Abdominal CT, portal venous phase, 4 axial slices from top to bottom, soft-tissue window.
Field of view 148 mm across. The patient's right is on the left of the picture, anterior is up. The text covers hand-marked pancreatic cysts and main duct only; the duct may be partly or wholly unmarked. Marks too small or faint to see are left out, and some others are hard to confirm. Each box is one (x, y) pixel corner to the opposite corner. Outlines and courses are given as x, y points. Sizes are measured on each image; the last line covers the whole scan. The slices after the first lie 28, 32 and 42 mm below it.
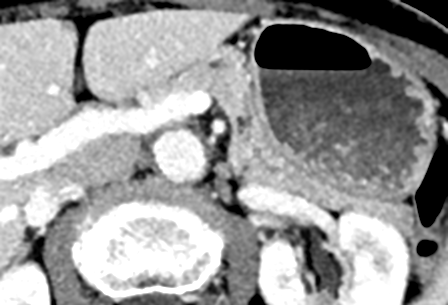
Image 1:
There is a pancreatic cyst, measuring about 6 by 4 mm on this slice. The main duct is cut in two separate segments on this slice, 2 to 4 mm in diameter. Cyst at (237, 117) to (250, 132). First duct segment: (215, 64). The second duct segment runs through 257,150 272,169.
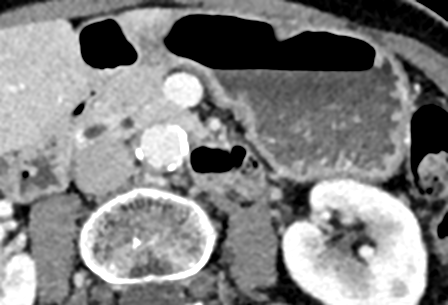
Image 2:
No pancreatic cyst is seen on this slice. The main pancreatic duct is cut across, about 4 mm in caliber. Position of the main duct: (127, 123).
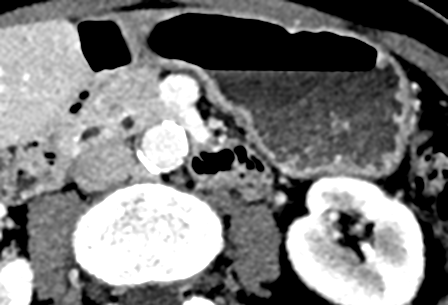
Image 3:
No pancreatic cyst is seen on this slice. The main pancreatic duct is cut across, about 4 mm in caliber. Main duct: (127, 123).
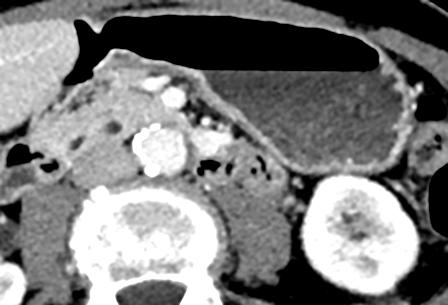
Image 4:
No pancreatic cyst is seen on this slice. The main duct crosses this plane, about 4 mm in diameter. Main duct at (113, 128).
Summary: Pancreatic cyst, up to 9 mm. The main duct measures up to about 4 mm.